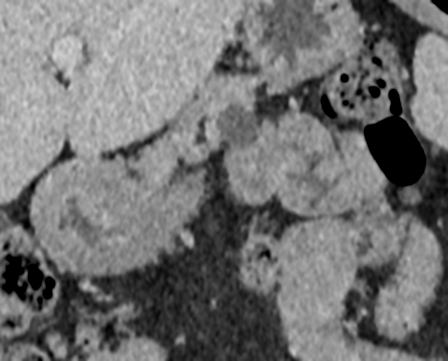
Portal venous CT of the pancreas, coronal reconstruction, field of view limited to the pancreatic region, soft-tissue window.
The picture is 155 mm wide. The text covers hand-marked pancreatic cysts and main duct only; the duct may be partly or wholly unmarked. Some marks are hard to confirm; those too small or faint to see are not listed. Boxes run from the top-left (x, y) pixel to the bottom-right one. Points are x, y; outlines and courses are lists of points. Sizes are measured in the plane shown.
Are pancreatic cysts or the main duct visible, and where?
There is a pancreatic cyst, measuring about 16 by 14 mm on this plane. Its attenuation is about 10 HU. Outline of the cyst: 229,105 241,106 254,113 256,117 256,138 252,143 238,147 230,138 221,133 218,127 218,118 222,111.